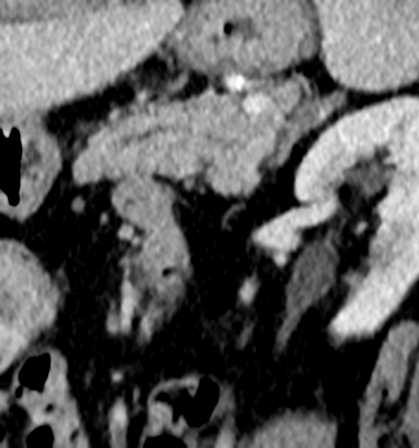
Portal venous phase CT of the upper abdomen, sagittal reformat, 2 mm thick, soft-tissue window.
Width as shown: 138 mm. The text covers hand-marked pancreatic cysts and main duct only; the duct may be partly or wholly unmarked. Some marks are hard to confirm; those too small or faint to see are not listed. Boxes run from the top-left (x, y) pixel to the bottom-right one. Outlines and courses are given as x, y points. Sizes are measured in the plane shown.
On this image: The main duct is cut in two separate segments on this plane, about 3 mm in diameter. The first duct segment runs through 123,142 139,138 160,128. Position of the second duct segment: (208, 136).
Summary: Main duct up to about 3 mm wide where seen.